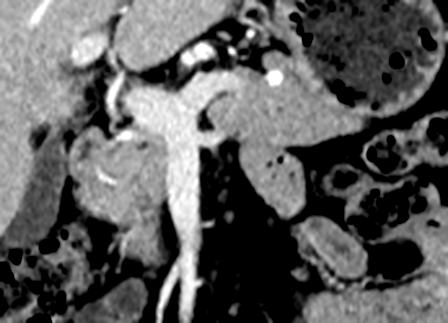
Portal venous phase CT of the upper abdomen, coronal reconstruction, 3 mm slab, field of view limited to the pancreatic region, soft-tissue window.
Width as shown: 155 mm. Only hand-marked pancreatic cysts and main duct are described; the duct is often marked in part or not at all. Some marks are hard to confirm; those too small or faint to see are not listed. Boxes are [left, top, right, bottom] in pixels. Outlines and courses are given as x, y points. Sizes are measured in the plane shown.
Findings: The main pancreatic duct meets this plane in two places, about 3 mm wide. First duct segment at (144, 145). Position of the second duct segment: (279, 109).
Impression: Main duct up to about 3 mm wide where seen.